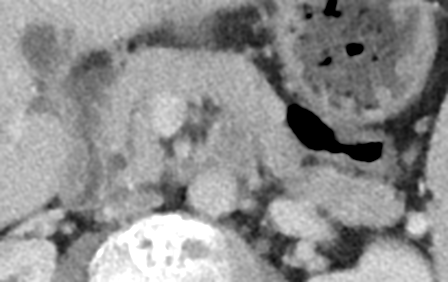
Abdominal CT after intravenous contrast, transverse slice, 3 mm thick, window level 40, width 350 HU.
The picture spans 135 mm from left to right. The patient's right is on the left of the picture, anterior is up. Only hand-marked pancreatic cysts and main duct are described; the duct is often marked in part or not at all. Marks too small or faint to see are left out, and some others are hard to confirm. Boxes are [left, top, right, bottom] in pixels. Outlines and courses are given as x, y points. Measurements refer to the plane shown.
- Main duct: The main duct is cut in two separate segments on this slice, about 2 mm wide.
- Position: Course of the first duct segment: 130,127 135,108. Second duct segment at (129, 140).
- Impression: Main duct up to about 2 mm wide where seen.